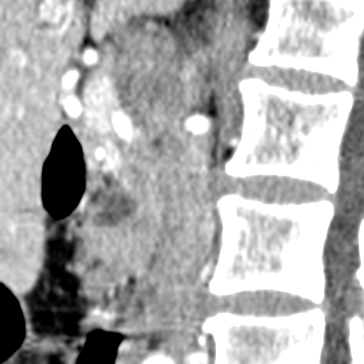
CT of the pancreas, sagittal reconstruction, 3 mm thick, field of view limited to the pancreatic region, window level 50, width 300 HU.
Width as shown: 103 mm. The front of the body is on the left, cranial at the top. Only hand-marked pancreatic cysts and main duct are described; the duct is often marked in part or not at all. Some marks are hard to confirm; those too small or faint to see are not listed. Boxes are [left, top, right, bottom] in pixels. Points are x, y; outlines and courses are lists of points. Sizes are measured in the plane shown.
Findings: There is a pancreatic cystic lesion, measuring about 12 x 8 mm on this plane. It measures about 25 HU. Outline of the cyst: 118,194 125,195 134,203 135,207 133,211 119,224 101,226 98,223 97,208 101,202.
Summary: Cystic lesion in the pancreas.